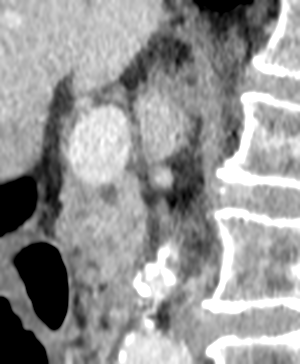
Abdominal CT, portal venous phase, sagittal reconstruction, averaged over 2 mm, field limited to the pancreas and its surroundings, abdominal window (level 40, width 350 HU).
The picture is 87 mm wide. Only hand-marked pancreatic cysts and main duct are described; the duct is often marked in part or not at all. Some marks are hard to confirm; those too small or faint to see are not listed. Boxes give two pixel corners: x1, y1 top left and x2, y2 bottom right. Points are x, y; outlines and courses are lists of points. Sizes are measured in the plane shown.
Findings: A cyst is seen in the pancreas; it measures about 6 mm here. Cyst at x1=99 y1=185 x2=117 y2=204.
Summary: Pancreatic cyst.